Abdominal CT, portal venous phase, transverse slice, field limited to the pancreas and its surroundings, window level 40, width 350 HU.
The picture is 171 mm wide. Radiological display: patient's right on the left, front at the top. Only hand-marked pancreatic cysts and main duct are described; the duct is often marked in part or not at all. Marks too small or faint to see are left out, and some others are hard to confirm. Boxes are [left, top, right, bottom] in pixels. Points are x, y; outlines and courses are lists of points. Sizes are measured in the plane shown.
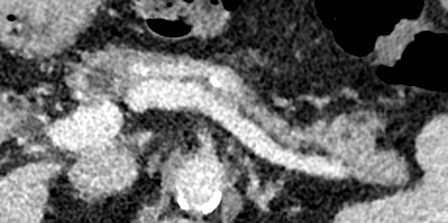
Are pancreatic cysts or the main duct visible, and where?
This slice shows two cysts in the pancreas. From left to right on the picture: The first measures about 12 x 10 mm. The second is about 5 mm. The attenuation of the first is about 20 HU. Position of the first cyst: [85, 65, 115, 93]. Second cyst at (346, 136).